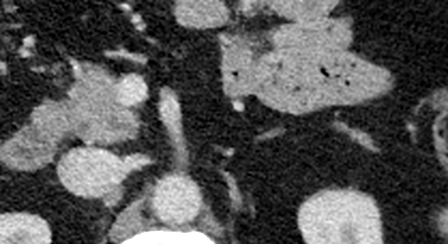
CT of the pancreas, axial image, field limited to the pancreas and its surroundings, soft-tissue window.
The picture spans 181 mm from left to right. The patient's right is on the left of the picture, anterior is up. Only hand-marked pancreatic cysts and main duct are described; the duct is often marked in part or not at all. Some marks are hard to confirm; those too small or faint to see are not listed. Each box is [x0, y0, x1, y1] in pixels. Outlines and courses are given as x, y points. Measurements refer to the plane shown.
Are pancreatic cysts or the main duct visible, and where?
This slice shows a cyst in the pancreas, about 10 x 5 mm. The edge of the cyst runs through 110,116 114,116 120,120 123,120 129,124 129,127 124,129 111,129 107,123.